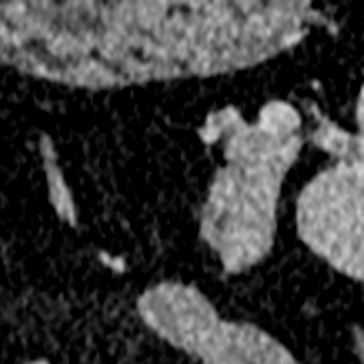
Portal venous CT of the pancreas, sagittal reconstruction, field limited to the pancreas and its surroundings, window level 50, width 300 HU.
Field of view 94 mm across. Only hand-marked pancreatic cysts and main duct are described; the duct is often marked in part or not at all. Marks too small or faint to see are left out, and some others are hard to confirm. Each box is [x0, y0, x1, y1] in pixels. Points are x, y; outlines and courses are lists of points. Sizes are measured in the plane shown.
FINDINGS: Pancreatic cyst, about 7 x 3 mm in this plane. Position of the cyst: [214, 211, 226, 235].
Impression: Pancreatic cyst, up to 7 mm.